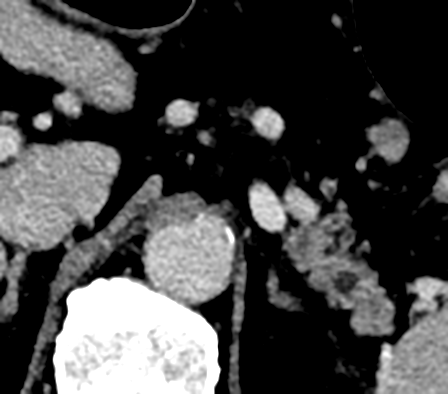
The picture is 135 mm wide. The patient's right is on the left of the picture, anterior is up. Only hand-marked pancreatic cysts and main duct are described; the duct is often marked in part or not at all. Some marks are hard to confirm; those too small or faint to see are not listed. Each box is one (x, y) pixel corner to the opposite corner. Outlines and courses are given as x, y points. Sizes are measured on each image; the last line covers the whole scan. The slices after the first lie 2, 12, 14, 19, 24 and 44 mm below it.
Contrast-enhanced CT of the pancreas, series of 7 axial images, cranial to caudal, soft-tissue window.
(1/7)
This slice shows two cystic lesions in the pancreas. They are listed from left to right on the picture. The first measures about 8 x 7 mm. The second measures about 4 mm. The attenuation of the first is about 5 HU. First cyst at (333, 271) to (357, 293). Second cyst at (359, 252).
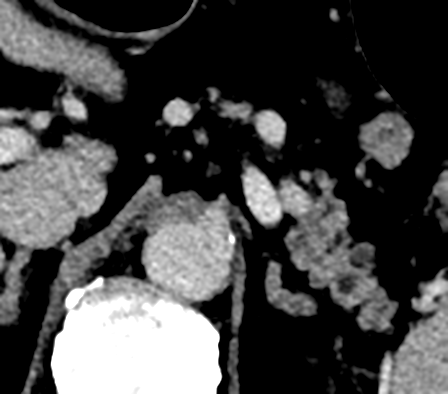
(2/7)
This slice shows two cystic lesions in the pancreas. They are listed from left to right on the picture. The first measures about 7 mm. The second measures about 7 by 6 mm. The first and second lie within 3 mm of each other; together they span about 15 x 8 mm. Position of the first cyst: (335, 272) to (356, 293). Second cyst at (350, 247) to (369, 267).
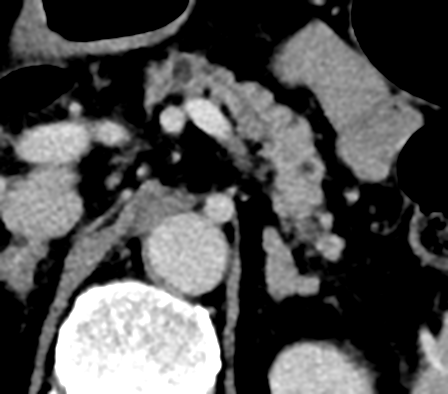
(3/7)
There are two pancreatic cystic lesions in view. They are listed from left to right on the picture. The first is about 8 by 7 mm. The second is about 6 x 5 mm. The first measures about 0 HU. The main pancreatic duct is cut across, about 2 mm in caliber. Position of the first cyst: (172, 57) to (191, 82). Second cyst: (297, 160) to (313, 177). Main duct at (242, 100).
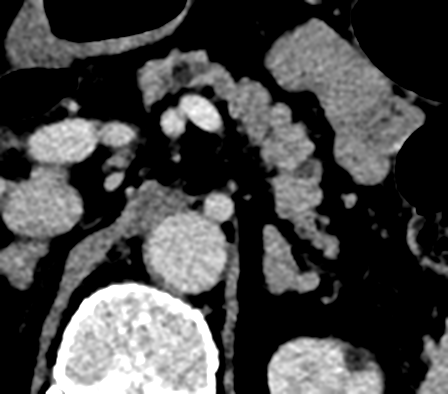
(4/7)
There are two pancreatic cystic lesions in view. From left to right on the picture: The first measures about 8 x 6 mm. The second measures about 8 by 6 mm. The main pancreatic duct is cut across, about 3 mm in caliber. Position of the first cyst: (172, 61) to (192, 85). Second cyst: (293, 159) to (314, 178). Main duct: (200, 68).
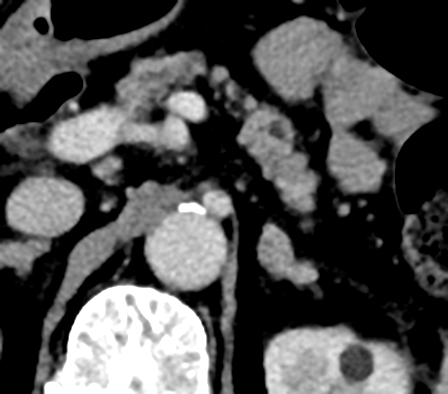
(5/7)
Pancreatic cystic lesion, about 6 by 5 mm in this plane. The main pancreatic duct is cut across, about 3 mm in caliber. Cyst: (268, 121) to (283, 138). Main duct: (152, 75).
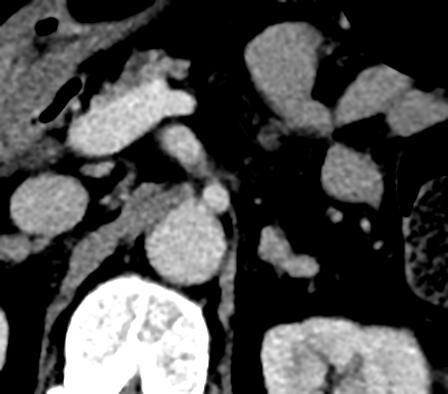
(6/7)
This slice shows a cystic lesion in the pancreas, about 8 by 5 mm. The main pancreatic duct is cut across, about 2 mm wide. Cyst at (125, 51) to (149, 74). Main duct: (133, 81).
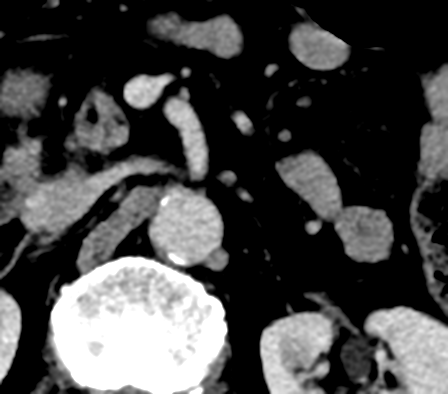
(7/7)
Pancreatic cystic lesion, about 7 by 5 mm in this plane. Position of the cyst: (84, 103) to (98, 126).
IMPRESSION: Seven cystic lesions of the pancreas, the largest 14 mm. Main pancreatic duct up to about 3 mm.